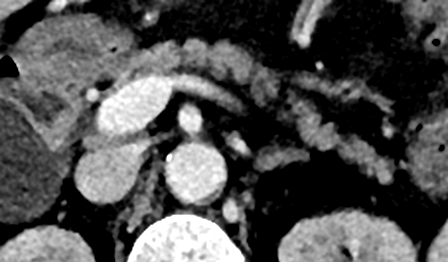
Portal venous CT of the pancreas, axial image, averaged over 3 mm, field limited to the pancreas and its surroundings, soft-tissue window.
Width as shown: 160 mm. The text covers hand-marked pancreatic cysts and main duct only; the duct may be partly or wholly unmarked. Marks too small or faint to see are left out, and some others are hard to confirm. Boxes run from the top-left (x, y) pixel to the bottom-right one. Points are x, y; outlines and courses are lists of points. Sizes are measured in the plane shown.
{"main duct": "The main pancreatic duct is cut across, about 3 mm in diameter.", "position": "Position of the main duct: (136, 71).", "impression": "Main duct up to about 3 mm wide where seen."}